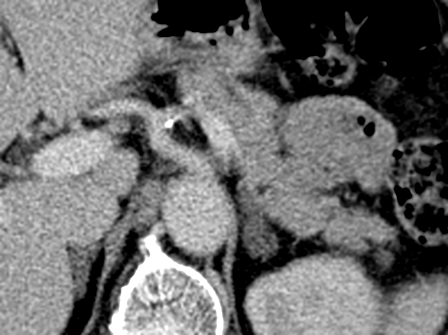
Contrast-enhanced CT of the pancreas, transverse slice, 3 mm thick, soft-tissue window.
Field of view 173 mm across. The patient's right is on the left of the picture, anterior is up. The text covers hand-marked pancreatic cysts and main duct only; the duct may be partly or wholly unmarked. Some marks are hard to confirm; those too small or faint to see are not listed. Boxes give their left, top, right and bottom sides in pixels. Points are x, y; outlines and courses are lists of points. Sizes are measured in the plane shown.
Findings: No pancreatic cyst is seen on this slice. The main duct crosses this plane, about 3 mm in diameter. Main duct at (229, 89).
Impression: Main duct up to about 3 mm wide where seen.